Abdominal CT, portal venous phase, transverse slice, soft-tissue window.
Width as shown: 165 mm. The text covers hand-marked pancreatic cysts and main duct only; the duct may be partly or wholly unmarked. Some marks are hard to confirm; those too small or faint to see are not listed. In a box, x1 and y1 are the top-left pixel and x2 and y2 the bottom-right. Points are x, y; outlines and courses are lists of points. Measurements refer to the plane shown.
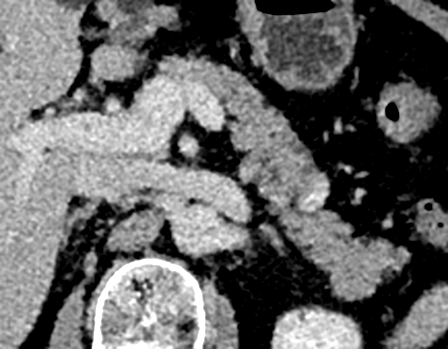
- Main duct: The main duct can be followed for about 7 mm on this slice, about 2 mm wide.
- Position: The main duct runs through 228,87 235,92.
- Impression: Main duct up to about 2 mm wide where seen.